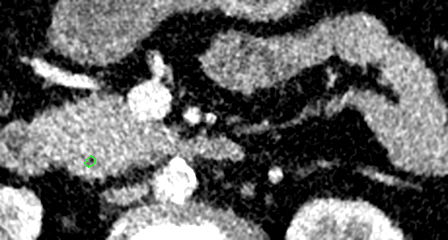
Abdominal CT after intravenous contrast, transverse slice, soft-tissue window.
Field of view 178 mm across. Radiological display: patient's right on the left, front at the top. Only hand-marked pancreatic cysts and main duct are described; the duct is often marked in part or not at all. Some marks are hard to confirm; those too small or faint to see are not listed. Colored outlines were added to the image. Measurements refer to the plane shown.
- Outlines: The green outline marks the main pancreatic duct.
- Cysts: No pancreatic cyst is seen on this slice.
- Main duct: The main duct crosses this plane, about 2 mm in diameter.
- Impression: Main duct up to about 2 mm wide where seen.